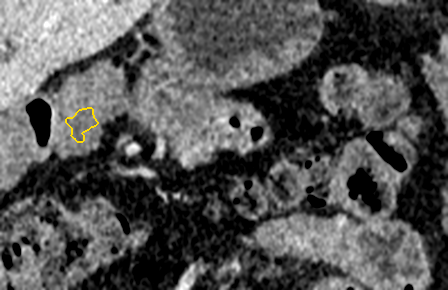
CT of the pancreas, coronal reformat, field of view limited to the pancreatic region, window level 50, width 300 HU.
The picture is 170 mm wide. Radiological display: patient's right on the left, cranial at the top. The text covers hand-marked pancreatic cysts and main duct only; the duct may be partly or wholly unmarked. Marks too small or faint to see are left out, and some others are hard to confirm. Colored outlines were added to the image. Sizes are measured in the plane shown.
Findings: The yellow outline marks a pancreatic cyst. Pancreatic cystic lesion, about 13 x 9 mm in this plane.
Conclusion: Pancreatic cystic lesion.